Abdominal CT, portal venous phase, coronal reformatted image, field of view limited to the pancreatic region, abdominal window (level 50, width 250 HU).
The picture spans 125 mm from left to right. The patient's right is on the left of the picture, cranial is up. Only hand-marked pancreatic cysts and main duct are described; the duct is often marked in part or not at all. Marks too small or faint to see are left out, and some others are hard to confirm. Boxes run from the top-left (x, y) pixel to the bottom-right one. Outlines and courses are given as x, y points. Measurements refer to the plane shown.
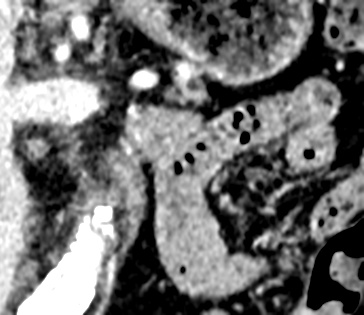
{"cysts": "A cystic lesion is seen in the pancreas; it measures about 5 mm here.", "position": "Cyst at (186, 80) to (198, 93).", "impression": "Pancreatic cystic lesion."}